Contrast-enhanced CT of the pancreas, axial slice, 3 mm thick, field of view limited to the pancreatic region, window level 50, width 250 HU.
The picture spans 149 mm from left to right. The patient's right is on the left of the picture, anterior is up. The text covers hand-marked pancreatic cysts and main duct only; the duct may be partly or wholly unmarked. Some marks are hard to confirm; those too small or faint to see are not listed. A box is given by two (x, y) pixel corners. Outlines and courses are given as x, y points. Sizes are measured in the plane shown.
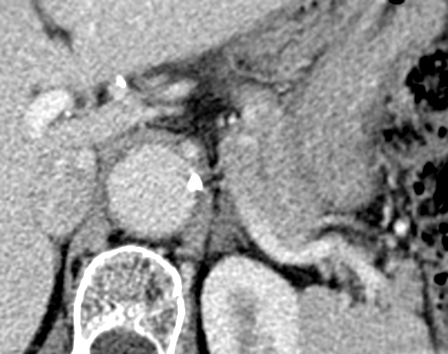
FINDINGS: This slice does not pass through a cyst. The main pancreatic duct runs in this plane for about 9 mm, about 3 mm in diameter. Course of the main duct: (261, 160) (264, 176).
IMPRESSION: Main pancreatic duct up to about 3 mm in this view.